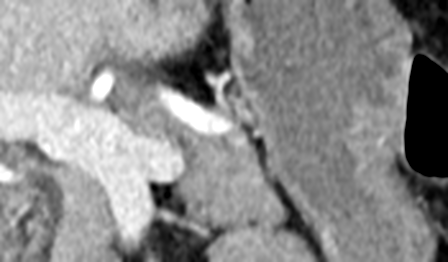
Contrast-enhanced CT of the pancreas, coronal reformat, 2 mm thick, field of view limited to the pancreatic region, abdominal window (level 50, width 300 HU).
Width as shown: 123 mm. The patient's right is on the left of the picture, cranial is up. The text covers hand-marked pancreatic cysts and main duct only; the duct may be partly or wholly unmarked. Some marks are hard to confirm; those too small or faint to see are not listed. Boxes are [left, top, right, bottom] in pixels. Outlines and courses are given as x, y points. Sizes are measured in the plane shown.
{"main duct": "The main duct is cut in two separate segments on this plane, about 2 mm wide.", "position": "First duct segment: (225, 145). Second duct segment at (232, 170).", "impression": "Main pancreatic duct up to about 2 mm in this view."}